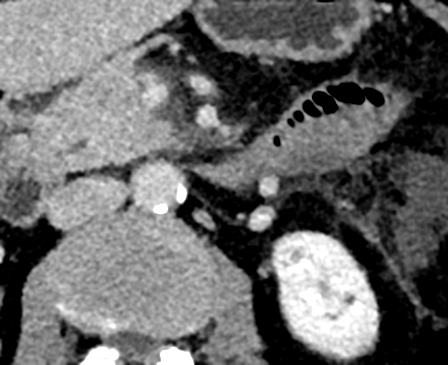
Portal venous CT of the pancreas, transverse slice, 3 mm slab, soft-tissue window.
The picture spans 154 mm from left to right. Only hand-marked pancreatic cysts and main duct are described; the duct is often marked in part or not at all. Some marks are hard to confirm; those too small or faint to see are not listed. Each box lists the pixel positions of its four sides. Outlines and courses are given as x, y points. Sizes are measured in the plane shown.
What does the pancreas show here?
The main duct crosses this plane, about 3 mm in diameter. Main duct: (80, 144).